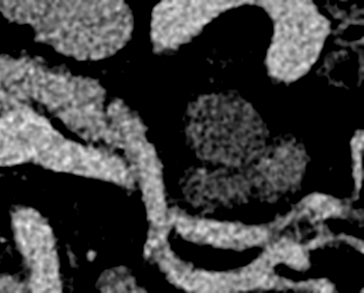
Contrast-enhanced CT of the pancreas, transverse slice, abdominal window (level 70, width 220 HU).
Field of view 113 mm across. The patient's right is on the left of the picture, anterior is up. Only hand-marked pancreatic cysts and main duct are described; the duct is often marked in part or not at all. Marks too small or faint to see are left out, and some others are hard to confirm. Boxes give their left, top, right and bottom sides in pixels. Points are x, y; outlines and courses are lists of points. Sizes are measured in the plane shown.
- Cysts: This slice shows a cystic lesion in the pancreas, about 37 x 26 mm.
- Measurements: It measures about 5 HU.
- Main duct: The main duct is cut in two separate segments on this slice, about 2 mm wide.
- Position: Position of the cyst: left=185, top=95, right=268, bottom=211. First duct segment at (3, 86). Position of the second duct segment: (16, 82).
- Impression: Cystic lesion in the pancreas. Main duct up to about 2 mm wide where seen.